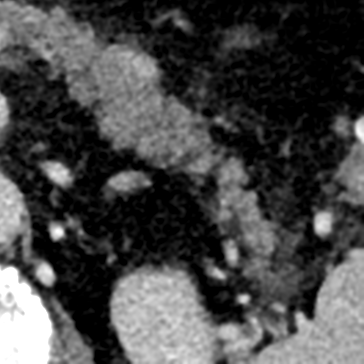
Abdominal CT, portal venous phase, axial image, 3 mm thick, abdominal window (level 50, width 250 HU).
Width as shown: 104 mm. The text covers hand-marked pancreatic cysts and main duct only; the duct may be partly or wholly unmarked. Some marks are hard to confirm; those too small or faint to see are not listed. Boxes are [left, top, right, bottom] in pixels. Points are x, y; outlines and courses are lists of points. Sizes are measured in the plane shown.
Findings: This slice shows a cyst in the pancreas, about 12 x 9 mm. It measures about 5 HU. Outline of the cyst: 282,267 294,269 299,273 300,281 296,291 285,298 273,293 261,291 260,283 272,272.
IMPRESSION: Pancreatic cyst.